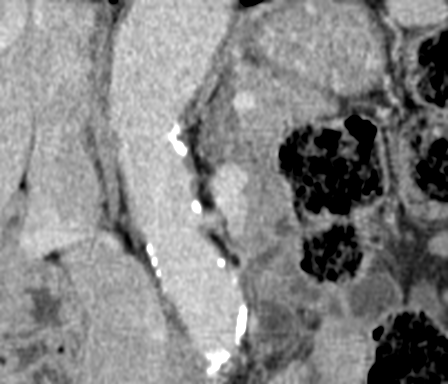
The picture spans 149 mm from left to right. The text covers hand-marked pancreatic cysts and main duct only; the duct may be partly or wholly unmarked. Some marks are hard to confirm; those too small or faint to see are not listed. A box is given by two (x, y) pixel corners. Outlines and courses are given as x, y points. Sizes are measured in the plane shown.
Abdominal CT, portal venous phase, coronal reformat, 2 mm slab, field of view limited to the pancreatic region, abdominal window (level 50, width 300 HU).
No pancreatic cyst is seen on this plane. The main pancreatic duct is cut across, about 2 mm in caliber. Main duct: (280, 101).